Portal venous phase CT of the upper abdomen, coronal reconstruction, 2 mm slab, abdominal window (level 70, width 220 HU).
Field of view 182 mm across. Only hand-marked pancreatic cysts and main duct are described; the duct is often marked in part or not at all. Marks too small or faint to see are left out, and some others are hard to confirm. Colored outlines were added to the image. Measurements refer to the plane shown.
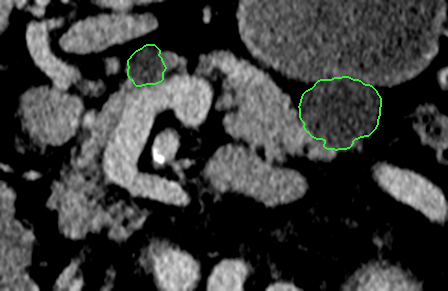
The green outlines mark pancreatic cysts. There are two pancreatic cystic lesions in view. From left to right on the picture: The first is about 18 x 15 mm. The second measures about 3.3 x 2.8 cm. The first measures about 10 HU. The attenuation of the second is about 5 HU.